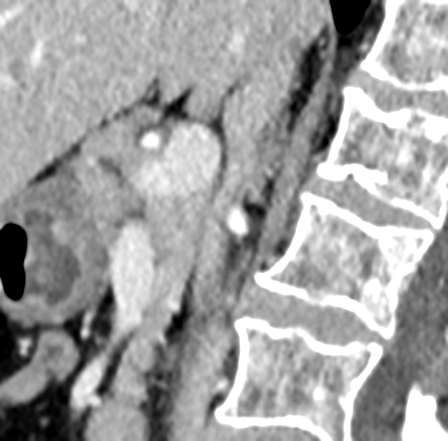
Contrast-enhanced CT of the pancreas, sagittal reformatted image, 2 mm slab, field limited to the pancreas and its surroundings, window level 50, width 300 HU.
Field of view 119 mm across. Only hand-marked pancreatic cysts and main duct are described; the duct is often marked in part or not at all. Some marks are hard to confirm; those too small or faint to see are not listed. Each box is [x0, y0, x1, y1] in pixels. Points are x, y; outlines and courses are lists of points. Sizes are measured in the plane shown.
This plane does not pass through a cyst. The main pancreatic duct runs in this plane for about 10 mm, about 3 mm in caliber. The main duct runs through 105,163 120,178.